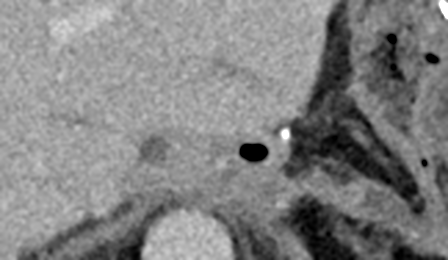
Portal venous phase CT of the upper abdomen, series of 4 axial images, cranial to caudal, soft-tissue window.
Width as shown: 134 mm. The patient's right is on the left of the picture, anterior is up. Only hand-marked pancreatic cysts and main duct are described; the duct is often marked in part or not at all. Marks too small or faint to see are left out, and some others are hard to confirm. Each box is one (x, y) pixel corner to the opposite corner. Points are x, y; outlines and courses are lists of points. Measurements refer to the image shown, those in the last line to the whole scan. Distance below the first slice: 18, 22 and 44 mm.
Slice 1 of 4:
This slice shows a cystic lesion in the pancreas, about 13 by 5 mm. Outline of the cyst: 373,191 387,194 395,200 402,208 404,217 401,220 395,220 387,211 372,206 368,202 367,197 368,194.
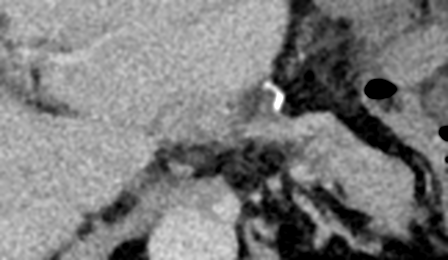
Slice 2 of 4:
A single pancreatic lesion appears as two separate cystic areas that join on other planes. They are listed from left to right, the upper first where one lies above another. The first measures about 5 mm. The second is about 4 mm. First part at (302, 135) to (313, 147). Position of the second part: (314, 164).
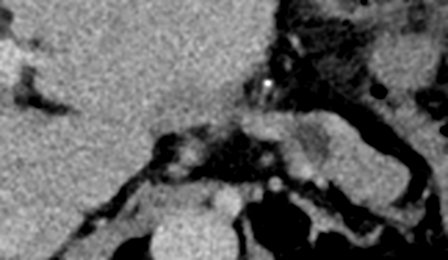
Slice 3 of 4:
There is a pancreatic cystic lesion, measuring about 15 x 9 mm on this slice. Outline of the cyst: 298,125 317,125 328,137 328,155 324,160 321,161 310,158 302,149 299,141 292,136 288,128.
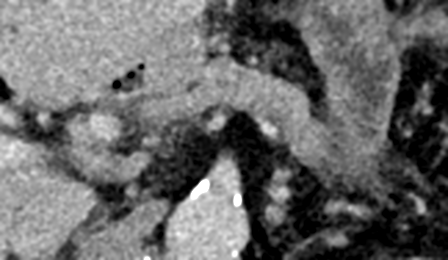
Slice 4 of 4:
This slice does not pass through a cyst. The main pancreatic duct is cut across, about 2 mm in caliber. Position of the main duct: (218, 82).
IMPRESSION: Two pancreatic cysts; the largest measures up to 20 mm. Main pancreatic duct up to about 2 mm.